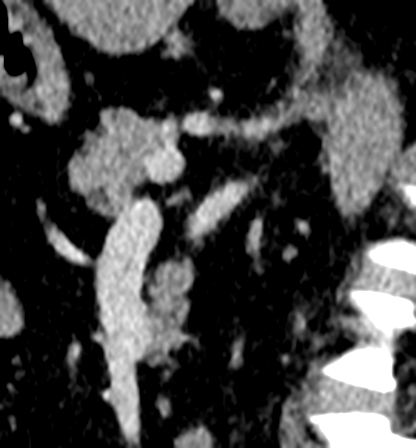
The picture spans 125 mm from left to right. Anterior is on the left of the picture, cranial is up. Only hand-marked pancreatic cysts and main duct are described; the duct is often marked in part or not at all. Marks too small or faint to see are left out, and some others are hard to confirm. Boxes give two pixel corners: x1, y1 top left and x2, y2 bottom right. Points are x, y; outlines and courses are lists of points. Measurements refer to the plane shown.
Abdominal CT, portal venous phase, sagittal reformat, averaged over 3 mm, field limited to the pancreas and its surroundings, window level 50, width 250 HU.
This plane shows a cyst in the pancreas, about 7 x 6 mm. Position of the cyst: x1=89 y1=185 x2=109 y2=207.